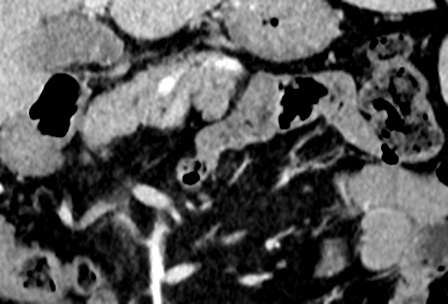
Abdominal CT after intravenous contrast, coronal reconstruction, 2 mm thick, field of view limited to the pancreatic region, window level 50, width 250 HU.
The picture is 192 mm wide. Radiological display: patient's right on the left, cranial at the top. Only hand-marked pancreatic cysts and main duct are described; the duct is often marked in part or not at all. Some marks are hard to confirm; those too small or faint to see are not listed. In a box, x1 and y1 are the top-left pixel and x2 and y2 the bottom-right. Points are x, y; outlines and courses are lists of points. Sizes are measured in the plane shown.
Findings: No pancreatic cyst is seen on this plane. The main pancreatic duct meets this plane in two places, about 3 mm in diameter. First duct segment: (135, 102). Second duct segment at (215, 86).
IMPRESSION: Main duct up to about 3 mm wide where seen.